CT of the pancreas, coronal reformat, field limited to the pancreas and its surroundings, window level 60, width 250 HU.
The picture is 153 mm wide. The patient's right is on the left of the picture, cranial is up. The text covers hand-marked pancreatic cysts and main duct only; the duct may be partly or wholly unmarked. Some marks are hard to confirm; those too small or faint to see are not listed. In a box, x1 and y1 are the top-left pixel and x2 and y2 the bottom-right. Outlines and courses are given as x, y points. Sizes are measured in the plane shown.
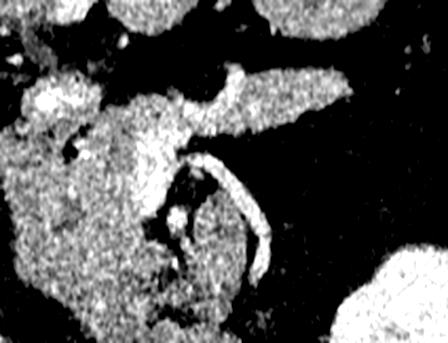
{"cysts": "Three cystic areas are seen in the pancreas on this plane. They are listed from left to right, the upper first where one lies above another. The first measures about 6 by 4 mm. The second measures about 5 mm. The third is about 4 mm. The first and second are parts of one lesion that join on other planes.", "position": "First area: x1=62 y1=199 x2=78 y2=210. Position of the second area: x1=59 y1=219 x2=73 y2=228. Position of the third area: (113, 147).", "impression": "Two pancreatic cysts in this view."}